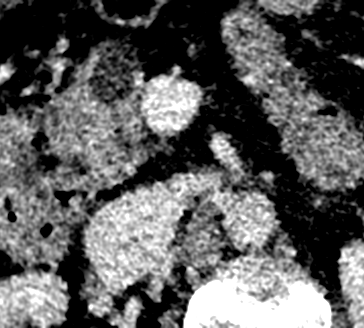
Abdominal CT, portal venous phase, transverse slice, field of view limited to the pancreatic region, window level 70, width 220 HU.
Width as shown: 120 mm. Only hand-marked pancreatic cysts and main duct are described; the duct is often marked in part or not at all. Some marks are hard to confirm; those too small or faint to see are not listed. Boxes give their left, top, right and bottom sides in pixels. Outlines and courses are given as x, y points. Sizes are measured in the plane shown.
- Cysts: Three pancreatic cysts are seen on this slice. They are listed from left to right on the picture. The first measures about 6 x 4 mm. The second measures about 22 x 15 mm. The third measures about 10 x 4 mm.
- Measurements: The second measures about 10 HU.
- Position: Position of the first cyst: left=71, top=156, right=87, bottom=173. Second cyst at left=88, top=41, right=140, bottom=106. The edge of the third cyst runs through (119, 127) (123, 129) (122, 137) (129, 141) (132, 145) (132, 151) (129, 155) (119, 144) (119, 138) (116, 133) (116, 130).
- Impression: Three cystic lesions of the pancreas on this image.